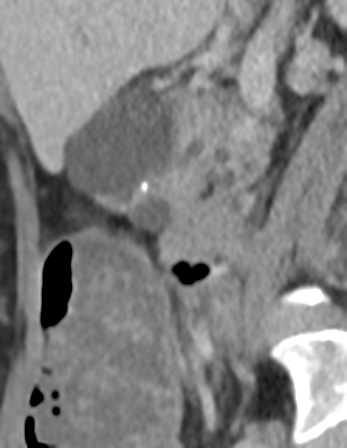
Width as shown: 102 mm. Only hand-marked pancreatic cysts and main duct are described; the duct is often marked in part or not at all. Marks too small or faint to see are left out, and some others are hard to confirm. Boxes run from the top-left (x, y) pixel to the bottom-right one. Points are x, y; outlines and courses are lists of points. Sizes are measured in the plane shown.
Abdominal CT after intravenous contrast, sagittal reformat, 2 mm thick, soft-tissue window.
{"cysts": "This plane shows three cystic lesions in the pancreas. From left to right on the picture: The first is about 3.8 x 2.6 cm. The second is about 10 x 7 mm. The third is about 8 x 2 mm.", "measurements": "The first measures about 10 HU. The second measures about 15 HU. The distance from the second to the main pancreatic duct is about 15 mm. The distance from the third to the main pancreatic duct is about 13 mm.", "main duct": "The main pancreatic duct meets this plane in two places, about 4 mm wide.", "position": "First cyst: (63, 78) to (176, 199). Second cyst at (134, 203) to (168, 224). Third cyst: (258, 118) to (282, 125). First duct segment: (194, 150). Position of the second duct segment: (221, 156).", "impression": "Three cystic lesions of the pancreas on this image. Main duct up to about 4 mm wide where seen."}